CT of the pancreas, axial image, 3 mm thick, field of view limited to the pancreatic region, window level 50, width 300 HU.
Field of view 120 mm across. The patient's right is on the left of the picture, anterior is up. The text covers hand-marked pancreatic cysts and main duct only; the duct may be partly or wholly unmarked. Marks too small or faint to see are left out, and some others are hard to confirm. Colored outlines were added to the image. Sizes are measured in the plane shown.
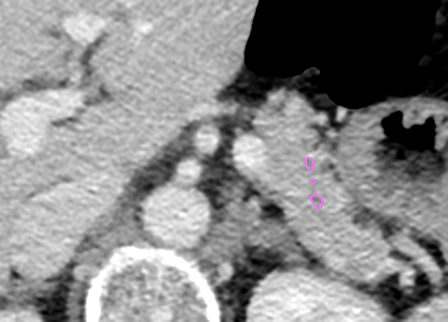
The structure outlined in pink is the main pancreatic duct. This slice does not pass through a cyst. The main pancreatic duct meets this plane in two places, about 3 mm wide.